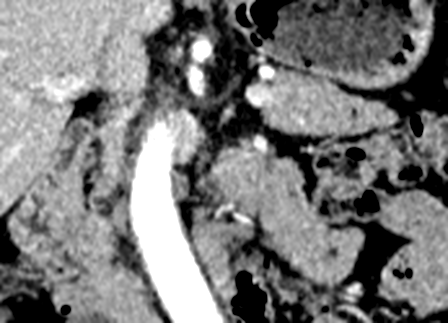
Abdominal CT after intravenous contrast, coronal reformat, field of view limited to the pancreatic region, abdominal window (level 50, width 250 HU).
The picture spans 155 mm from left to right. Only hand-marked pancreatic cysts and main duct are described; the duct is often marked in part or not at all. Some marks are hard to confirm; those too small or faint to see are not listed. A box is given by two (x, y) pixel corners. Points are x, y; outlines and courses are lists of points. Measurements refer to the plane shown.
Findings: This plane shows a cyst in the pancreas, about 5 mm. Position of the cyst: (351, 107)-(357, 121).
Summary: 5 mm cyst in the pancreas.